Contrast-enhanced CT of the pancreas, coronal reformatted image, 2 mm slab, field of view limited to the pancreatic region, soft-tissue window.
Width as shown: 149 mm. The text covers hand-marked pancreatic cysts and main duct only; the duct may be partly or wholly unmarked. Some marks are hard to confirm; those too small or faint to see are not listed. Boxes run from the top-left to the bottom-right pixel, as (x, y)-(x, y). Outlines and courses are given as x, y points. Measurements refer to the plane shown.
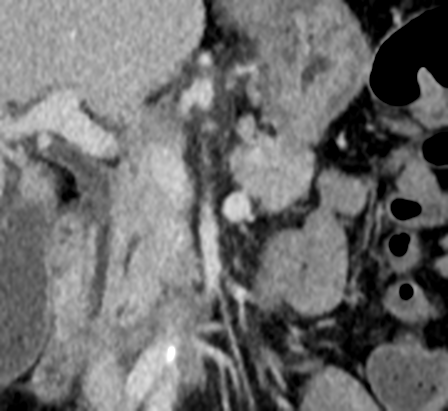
A 13 mm stretch of the main pancreatic duct lies in the plane, about 3 mm in diameter. Course of the main duct: (124, 267) (135, 238).